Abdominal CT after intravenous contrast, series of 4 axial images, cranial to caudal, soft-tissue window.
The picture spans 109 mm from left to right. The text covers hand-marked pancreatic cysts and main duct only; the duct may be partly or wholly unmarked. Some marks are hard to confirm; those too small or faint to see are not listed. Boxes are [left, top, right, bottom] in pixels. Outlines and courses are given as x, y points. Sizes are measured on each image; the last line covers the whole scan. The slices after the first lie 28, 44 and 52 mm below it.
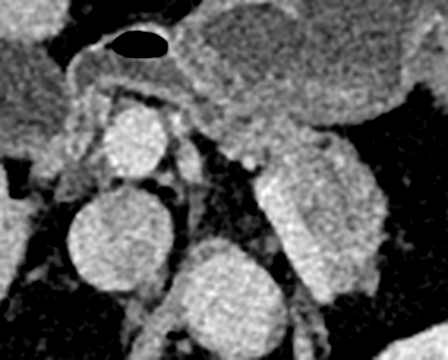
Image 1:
There is a pancreatic cystic lesion, measuring about 4 mm on this slice. Cyst: (324, 143).
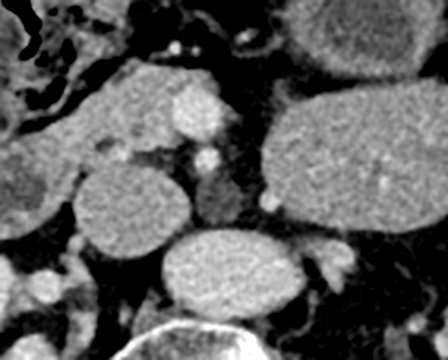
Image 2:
No pancreatic cyst is seen on this slice. The main duct crosses this plane, about 3 mm in diameter. Main duct at (137, 129).
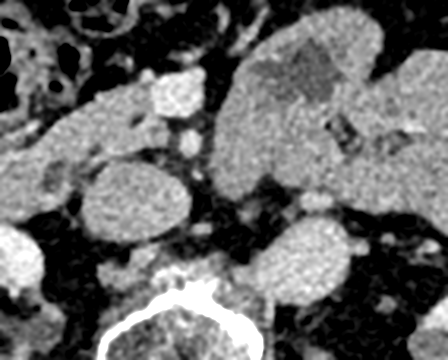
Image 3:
A cystic lesion is seen in the pancreas; it measures about 4 mm here. The main pancreatic duct is cut across, about 3 mm wide. Cyst: (137, 119). Main duct at (92, 152).
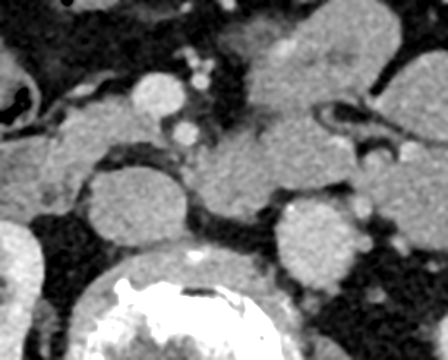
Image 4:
No pancreatic cyst is seen on this slice. The main pancreatic duct is cut across, about 3 mm in caliber. Position of the main duct: (67, 190).
IMPRESSION: Two cystic lesions of the pancreas, the largest 5 mm. Main pancreatic duct up to about 3 mm.